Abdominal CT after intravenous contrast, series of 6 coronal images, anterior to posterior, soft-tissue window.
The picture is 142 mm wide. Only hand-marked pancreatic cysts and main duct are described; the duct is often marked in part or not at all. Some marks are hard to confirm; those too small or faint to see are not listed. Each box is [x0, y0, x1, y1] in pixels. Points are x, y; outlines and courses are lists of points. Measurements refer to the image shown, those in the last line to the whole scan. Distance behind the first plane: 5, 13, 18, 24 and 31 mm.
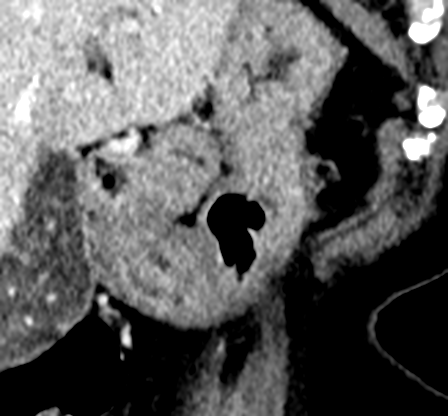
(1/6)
No pancreatic cyst is seen on this plane. The main duct can be followed for about 12 mm on this plane, about 3 mm in caliber. Course of the main duct: 177,151 201,162.
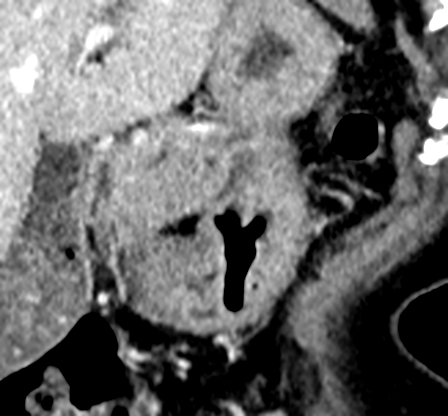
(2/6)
This plane does not pass through a cyst. The main duct is cut in two separate segments on this plane, about 4 mm in caliber. First duct segment at (163, 155). Position of the second duct segment: (211, 162).
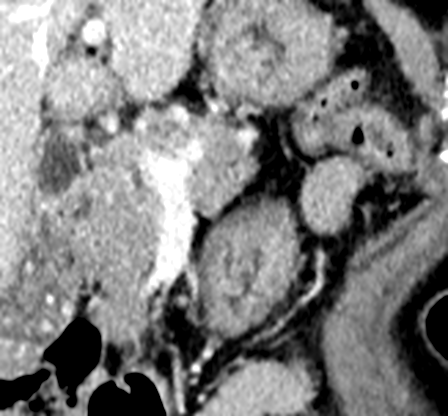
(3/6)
No pancreatic cyst is seen on this plane. The main pancreatic duct meets this plane in two places, about 3 mm in diameter. First duct segment at (137, 179). Position of the second duct segment: (232, 163).
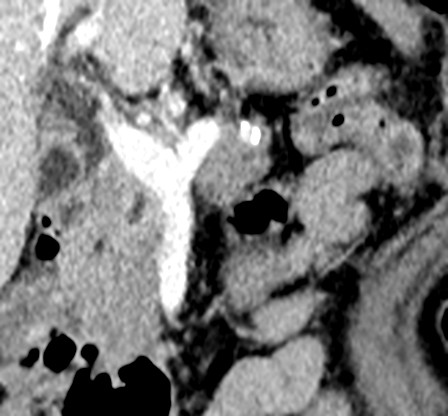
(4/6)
No pancreatic cyst is seen on this plane. The main pancreatic duct meets this plane in two places, 2 to 4 mm in diameter. First duct segment at (139, 205). Position of the second duct segment: (245, 157).
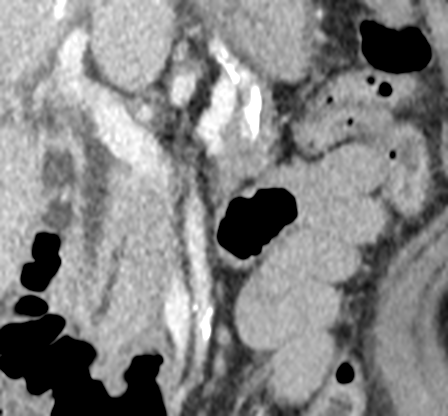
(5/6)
No pancreatic cyst is seen on this plane. The main duct is cut in two separate segments on this plane, about 4 mm wide. Course of the first duct segment: 94,320 106,296 113,273. Second duct segment: (118, 253).
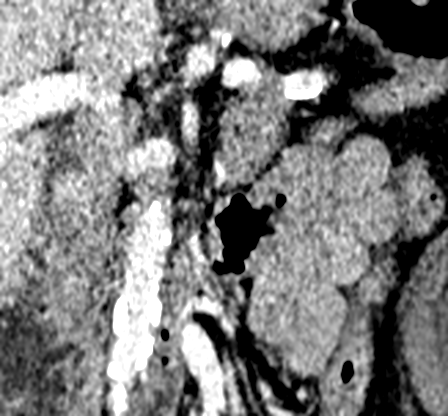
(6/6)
There is a pancreatic cyst, measuring about 4 mm on this plane. Cyst: (236, 128).
Impression: Pancreatic cyst, up to 5 mm. Main pancreatic duct up to about 4 mm.